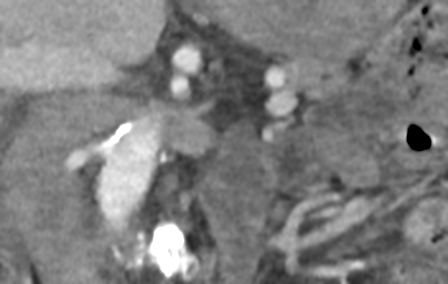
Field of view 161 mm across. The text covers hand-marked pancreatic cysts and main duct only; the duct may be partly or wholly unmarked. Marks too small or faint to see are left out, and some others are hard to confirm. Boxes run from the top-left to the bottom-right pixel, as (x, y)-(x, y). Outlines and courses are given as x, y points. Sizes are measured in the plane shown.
CT of the pancreas, coronal reformat, 3 mm thick, field limited to the pancreas and its surroundings, soft-tissue window.
On this image: This plane does not pass through a cyst. The main pancreatic duct is cut across, about 3 mm in caliber. Main duct at (324, 77).
Summary: Main duct up to about 3 mm wide where seen.